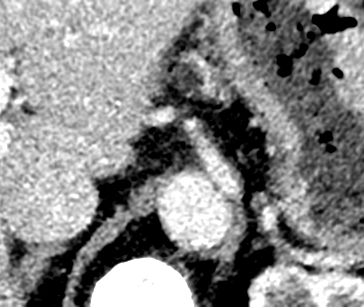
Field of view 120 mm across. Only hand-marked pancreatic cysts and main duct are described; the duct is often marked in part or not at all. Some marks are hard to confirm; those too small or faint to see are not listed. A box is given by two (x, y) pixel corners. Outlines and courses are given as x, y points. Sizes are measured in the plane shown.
CT of the pancreas, axial image, 3 mm thick, field limited to the pancreas and its surroundings, window level 60, width 250 HU.
FINDINGS: Pancreatic cystic lesion, about 11 by 8 mm in this plane. Its attenuation is about 0 HU. Cyst at (176, 63)-(203, 92).
Conclusion: Pancreatic cystic lesion.